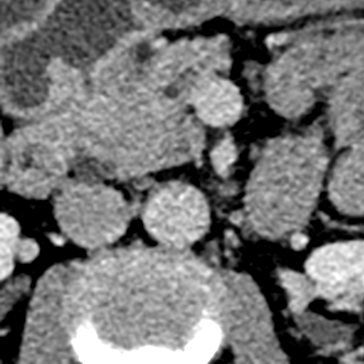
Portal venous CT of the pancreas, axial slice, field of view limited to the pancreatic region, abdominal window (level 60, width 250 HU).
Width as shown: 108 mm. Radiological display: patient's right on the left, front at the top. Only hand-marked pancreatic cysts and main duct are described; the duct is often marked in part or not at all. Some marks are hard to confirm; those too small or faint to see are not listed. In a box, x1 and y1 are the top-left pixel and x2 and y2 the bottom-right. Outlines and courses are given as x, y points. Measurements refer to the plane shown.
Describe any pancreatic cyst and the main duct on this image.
There are two pancreatic cysts in view. From left to right on the picture: The first measures about 11 x 9 mm. The second measures about 4 mm. The first measures about 15 HU. The distance from the second to the main pancreatic duct is about 13 mm. The main duct is cut in two separate segments on this slice, about 4 mm in diameter. The edge of the first cyst runs through 79,156 93,157 99,164 109,167 109,170 100,183 83,183 76,179 74,165. Position of the second cyst: (183, 145). First duct segment at (171, 91). Second duct segment at (188, 70).